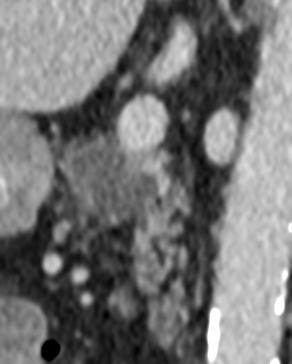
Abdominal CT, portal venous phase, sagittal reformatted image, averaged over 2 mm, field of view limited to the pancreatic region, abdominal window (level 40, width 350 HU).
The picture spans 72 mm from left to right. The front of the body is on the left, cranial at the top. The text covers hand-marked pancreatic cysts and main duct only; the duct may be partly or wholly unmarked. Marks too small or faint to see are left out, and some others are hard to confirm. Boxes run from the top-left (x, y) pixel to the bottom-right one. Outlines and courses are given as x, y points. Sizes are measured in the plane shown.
{"cysts": "Pancreatic cyst, about 25 by 17 mm in this plane.", "measurements": "It measures about 5 HU.", "position": "Cyst at (64, 133) to (158, 215).", "impression": "25 mm cyst in the pancreas."}